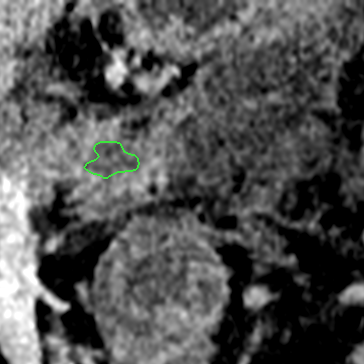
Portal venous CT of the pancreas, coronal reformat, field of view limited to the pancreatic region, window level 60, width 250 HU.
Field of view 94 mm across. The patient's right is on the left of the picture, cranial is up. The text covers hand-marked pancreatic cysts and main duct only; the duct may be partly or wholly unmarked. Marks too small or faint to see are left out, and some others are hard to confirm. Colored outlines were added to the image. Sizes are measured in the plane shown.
FINDINGS: The green outline marks a pancreatic cyst. There is a pancreatic cystic lesion, measuring about 14 by 9 mm on this plane.
Conclusion: Cystic lesion in the pancreas.